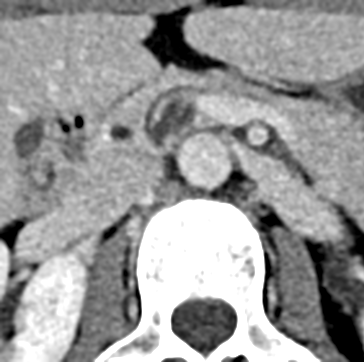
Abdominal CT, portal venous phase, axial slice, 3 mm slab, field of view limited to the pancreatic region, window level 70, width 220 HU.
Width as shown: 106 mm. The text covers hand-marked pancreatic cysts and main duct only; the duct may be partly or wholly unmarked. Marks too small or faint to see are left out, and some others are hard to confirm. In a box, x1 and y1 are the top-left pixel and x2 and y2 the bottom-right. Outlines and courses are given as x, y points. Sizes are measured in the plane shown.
FINDINGS: Pancreatic cyst, about 15 by 8 mm in this plane. Its attenuation is about 30 HU; the surrounding tissue measures about 95 HU. A 15 mm stretch of the main pancreatic duct lies in the plane, about 3 mm in caliber. Outline of the cyst: 173,99 178,99 182,106 190,105 192,109 191,116 172,133 166,135 159,144 156,144 150,135 150,129 160,119 166,106. Course of the main duct: 147,120 155,103 179,88.
Summary: Cyst in the pancreas. Main pancreatic duct up to about 3 mm in this view.